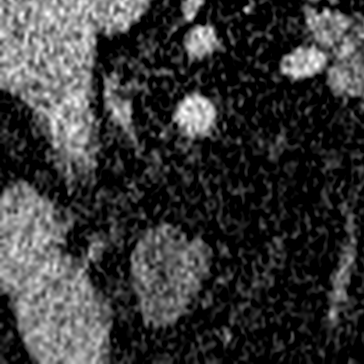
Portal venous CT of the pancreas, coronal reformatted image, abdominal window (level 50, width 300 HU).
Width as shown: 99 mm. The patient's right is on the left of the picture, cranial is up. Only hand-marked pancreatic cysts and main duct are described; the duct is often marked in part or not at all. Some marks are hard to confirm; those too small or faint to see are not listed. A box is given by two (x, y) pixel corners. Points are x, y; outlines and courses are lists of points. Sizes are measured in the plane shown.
This plane shows a cystic lesion in the pancreas, about 3.0 x 2.3 cm. Its attenuation is about 10 HU. Cyst: (128, 221)-(210, 331).